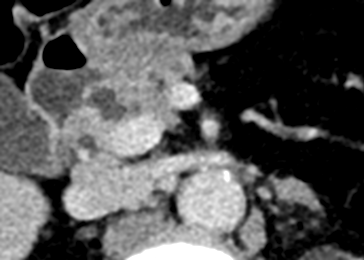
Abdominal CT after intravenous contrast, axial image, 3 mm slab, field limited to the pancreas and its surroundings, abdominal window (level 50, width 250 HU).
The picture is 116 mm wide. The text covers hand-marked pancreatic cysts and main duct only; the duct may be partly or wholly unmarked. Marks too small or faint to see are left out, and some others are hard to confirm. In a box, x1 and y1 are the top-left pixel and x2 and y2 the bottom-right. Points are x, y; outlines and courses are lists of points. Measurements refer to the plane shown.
A cyst is seen in the pancreas; it measures about 13 by 10 mm here. It measures about 15 HU. The edge of the cyst runs through 99,88 108,88 114,92 116,100 127,109 127,112 122,117 117,120 105,120 100,116 98,110 89,102 89,98 92,93.